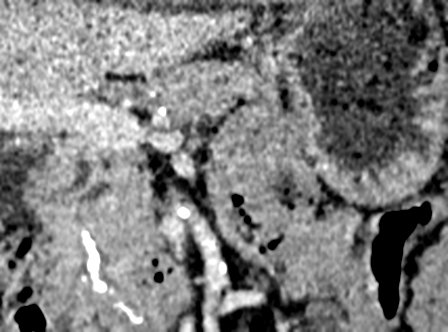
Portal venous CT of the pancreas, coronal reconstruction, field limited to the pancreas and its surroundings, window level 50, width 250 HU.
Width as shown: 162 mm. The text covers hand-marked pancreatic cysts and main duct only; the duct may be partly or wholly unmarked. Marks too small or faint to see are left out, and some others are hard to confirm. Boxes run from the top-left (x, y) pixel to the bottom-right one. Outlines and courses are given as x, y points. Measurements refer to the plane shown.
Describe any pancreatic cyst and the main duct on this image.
The main duct is cut in three separate segments on this plane, about 4 mm in caliber. First duct segment at (94, 193). Second duct segment: (106, 163). Third duct segment at (223, 80).